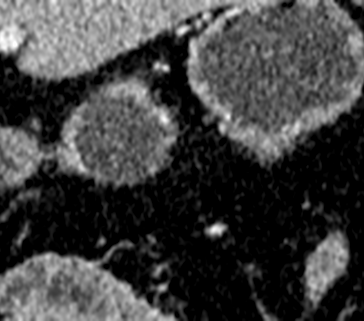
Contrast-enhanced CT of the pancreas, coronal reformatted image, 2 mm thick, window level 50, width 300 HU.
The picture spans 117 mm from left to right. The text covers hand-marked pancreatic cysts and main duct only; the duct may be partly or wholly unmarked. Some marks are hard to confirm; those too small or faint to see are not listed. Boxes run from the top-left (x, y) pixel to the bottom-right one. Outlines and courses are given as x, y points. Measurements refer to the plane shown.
On this image: This plane shows a cystic lesion in the pancreas, about 31 x 29 mm. It measures about 5 HU. Cyst: (74, 97) to (169, 186).
Conclusion: Cystic lesion in the pancreas.